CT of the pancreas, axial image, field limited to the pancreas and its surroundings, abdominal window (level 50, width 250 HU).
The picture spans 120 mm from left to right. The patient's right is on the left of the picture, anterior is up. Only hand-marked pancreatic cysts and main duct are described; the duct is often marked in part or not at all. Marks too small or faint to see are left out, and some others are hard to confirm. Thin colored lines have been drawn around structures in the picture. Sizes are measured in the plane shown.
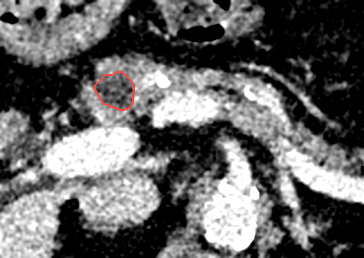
Findings: The structure outlined in red is a cystic lesion of the pancreas. Pancreatic cystic lesion, about 13 x 11 mm in this plane. It measures about 5 HU, against about 80 HU in the tissue around it.
Summary: Pancreatic cystic lesion.